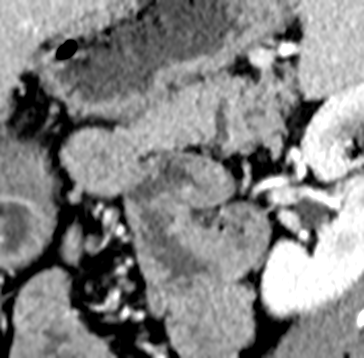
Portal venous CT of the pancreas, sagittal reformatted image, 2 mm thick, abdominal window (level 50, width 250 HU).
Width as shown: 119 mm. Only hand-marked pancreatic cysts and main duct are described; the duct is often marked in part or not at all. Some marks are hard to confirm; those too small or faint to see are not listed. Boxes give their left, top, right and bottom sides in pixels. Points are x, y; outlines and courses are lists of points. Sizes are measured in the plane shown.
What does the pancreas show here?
There is a pancreatic cyst, measuring about 4 mm on this plane. The main duct crosses this plane, about 3 mm wide. Cyst at (219, 118). Main duct at (248, 114).